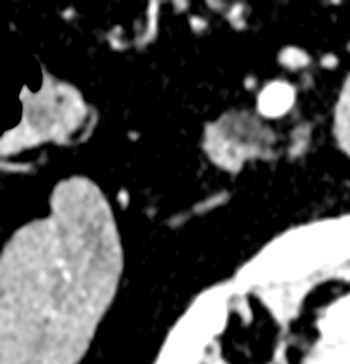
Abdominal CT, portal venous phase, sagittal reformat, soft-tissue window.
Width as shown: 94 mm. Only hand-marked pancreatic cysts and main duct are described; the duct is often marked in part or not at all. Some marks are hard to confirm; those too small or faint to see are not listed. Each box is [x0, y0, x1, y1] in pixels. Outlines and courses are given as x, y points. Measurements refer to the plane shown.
FINDINGS: Pancreatic cyst, about 15 by 11 mm in this plane. It measures about 15 HU. Cyst: [220, 101, 270, 146].
Conclusion: 15 mm cyst in the pancreas.